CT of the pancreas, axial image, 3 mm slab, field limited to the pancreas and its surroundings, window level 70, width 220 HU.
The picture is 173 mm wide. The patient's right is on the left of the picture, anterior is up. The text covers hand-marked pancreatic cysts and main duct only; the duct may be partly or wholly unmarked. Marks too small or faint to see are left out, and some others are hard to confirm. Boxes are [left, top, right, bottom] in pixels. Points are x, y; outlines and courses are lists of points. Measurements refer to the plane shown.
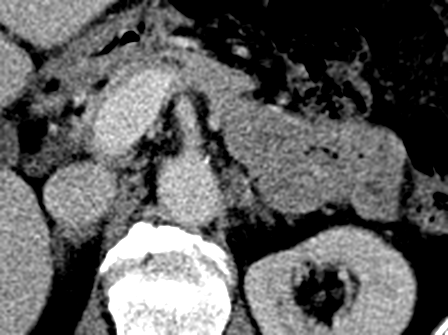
FINDINGS: No pancreatic cyst is seen on this slice. A 9 mm stretch of the main pancreatic duct lies in the plane, about 3 mm in caliber. Course of the main duct: 165,60 179,63.
Impression: Main duct up to about 3 mm wide where seen.